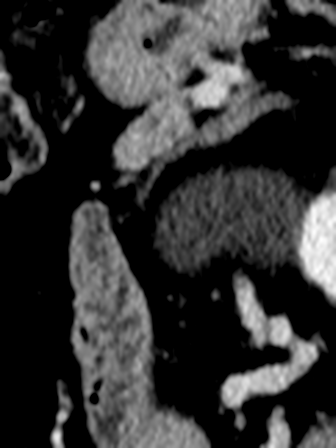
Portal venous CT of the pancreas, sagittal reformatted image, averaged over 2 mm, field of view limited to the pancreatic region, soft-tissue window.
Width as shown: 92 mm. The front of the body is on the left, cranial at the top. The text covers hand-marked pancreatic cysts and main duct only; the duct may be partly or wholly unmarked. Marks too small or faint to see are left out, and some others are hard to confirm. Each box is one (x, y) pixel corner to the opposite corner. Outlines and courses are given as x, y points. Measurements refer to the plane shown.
- Cysts: This plane does not pass through a cyst.
- Main duct: The main duct crosses this plane, about 2 mm wide.
- Position: Position of the main duct: (154, 121).
- Impression: Main pancreatic duct up to about 2 mm in this view.